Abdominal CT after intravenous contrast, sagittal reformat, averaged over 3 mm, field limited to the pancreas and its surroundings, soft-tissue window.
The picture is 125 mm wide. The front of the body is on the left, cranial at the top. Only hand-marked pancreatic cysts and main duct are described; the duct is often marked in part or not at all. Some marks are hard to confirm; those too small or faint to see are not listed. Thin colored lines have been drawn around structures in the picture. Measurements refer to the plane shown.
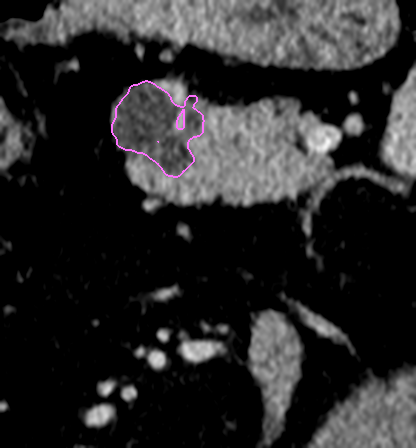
FINDINGS: The pink outline marks a pancreatic cyst. There is a pancreatic cystic lesion, measuring about 3.0 x 2.6 cm on this plane. Its attenuation is about 10 HU.
Summary: Pancreatic cystic lesion.